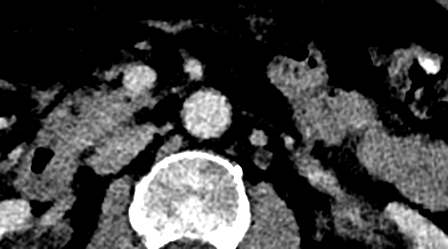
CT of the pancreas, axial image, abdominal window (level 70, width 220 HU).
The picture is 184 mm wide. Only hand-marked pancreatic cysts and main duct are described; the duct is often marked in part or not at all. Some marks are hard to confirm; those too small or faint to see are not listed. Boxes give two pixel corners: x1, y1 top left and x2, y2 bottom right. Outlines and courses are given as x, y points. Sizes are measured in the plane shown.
Description: Two pancreatic cysts are seen on this slice. From left to right on the picture: The first measures about 4 mm. The second measures about 4 mm. First cyst at (75, 111). Second cyst: (126, 99).
IMPRESSION: Two pancreatic cysts in this view.